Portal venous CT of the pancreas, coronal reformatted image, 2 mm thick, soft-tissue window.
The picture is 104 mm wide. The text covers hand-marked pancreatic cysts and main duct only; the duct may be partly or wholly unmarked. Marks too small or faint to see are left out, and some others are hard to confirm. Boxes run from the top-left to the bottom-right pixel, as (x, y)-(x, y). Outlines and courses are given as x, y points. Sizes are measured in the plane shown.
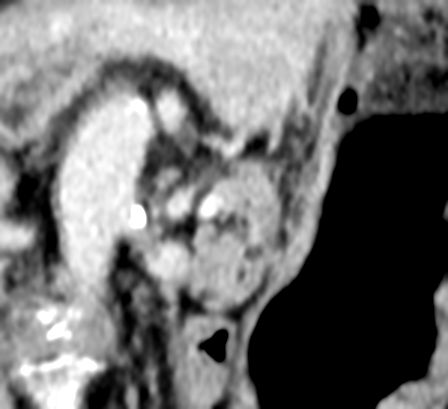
On this image: This plane does not pass through a cyst. The main pancreatic duct is cut across, about 3 mm in diameter. Main duct: (252, 254).
IMPRESSION: Main pancreatic duct up to about 3 mm in this view.